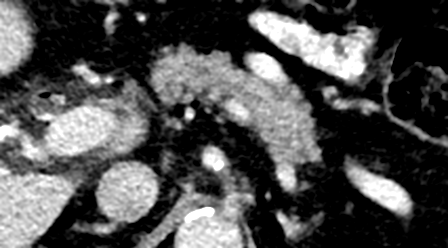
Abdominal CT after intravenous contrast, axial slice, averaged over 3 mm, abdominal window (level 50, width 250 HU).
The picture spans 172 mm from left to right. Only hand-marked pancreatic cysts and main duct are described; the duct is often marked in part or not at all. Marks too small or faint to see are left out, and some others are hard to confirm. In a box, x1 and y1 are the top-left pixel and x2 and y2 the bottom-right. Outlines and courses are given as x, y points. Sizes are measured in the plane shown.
This slice does not pass through a cyst. The main pancreatic duct meets this plane in two places, about 2 mm wide. First duct segment at (204, 70). The second duct segment runs through 238,87 258,98.